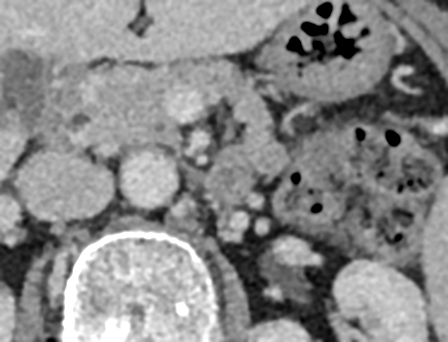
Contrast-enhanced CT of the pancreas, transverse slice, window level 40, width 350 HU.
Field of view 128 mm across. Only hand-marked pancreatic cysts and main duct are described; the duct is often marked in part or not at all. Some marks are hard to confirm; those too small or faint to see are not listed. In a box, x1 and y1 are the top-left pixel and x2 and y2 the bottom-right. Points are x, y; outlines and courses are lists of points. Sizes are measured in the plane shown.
There is a pancreatic cyst, measuring about 3 mm on this slice. Cyst: (159, 127).